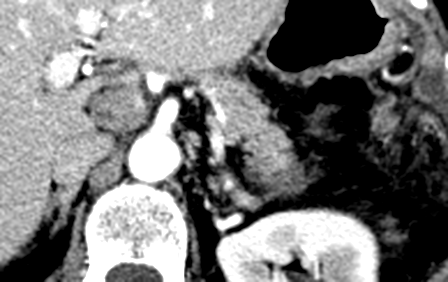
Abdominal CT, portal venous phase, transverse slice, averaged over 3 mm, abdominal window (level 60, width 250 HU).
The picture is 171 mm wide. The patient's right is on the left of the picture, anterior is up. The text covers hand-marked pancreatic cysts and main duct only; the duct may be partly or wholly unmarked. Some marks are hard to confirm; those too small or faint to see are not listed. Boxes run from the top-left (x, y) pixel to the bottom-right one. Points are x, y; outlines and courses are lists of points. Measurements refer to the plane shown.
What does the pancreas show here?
This slice does not pass through a cyst. The main duct crosses this plane, about 2 mm in diameter. Position of the main duct: (240, 101).